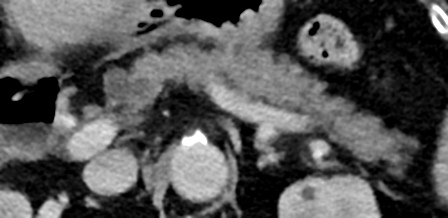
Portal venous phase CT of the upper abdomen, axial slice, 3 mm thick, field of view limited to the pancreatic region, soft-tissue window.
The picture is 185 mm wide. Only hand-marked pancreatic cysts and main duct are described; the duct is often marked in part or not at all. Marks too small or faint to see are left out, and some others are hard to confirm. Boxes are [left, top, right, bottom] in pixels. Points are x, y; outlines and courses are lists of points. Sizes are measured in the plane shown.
- Cysts: Pancreatic cyst, about 14 by 11 mm in this plane.
- Measurements: Its attenuation is about 15 HU.
- Position: The edge of the cyst runs through 112,69 120,70 131,81 131,94 127,98 115,99 108,94 106,89 106,76.
- Impression: Pancreatic cyst.